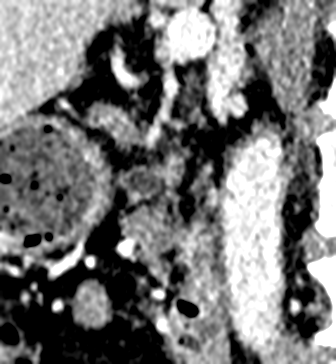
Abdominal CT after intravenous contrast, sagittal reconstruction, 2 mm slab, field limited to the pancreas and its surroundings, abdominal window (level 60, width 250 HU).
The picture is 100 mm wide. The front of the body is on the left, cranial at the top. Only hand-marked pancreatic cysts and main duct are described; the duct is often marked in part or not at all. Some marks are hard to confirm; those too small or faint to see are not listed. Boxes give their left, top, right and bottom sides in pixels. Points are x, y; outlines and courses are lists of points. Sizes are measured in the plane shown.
Description: Pancreatic cystic lesion, about 11 by 8 mm in this plane. It measures about 15 HU. Outline of the cyst: (138, 167) (150, 169) (160, 176) (163, 179) (162, 185) (144, 194) (131, 190) (128, 184) (129, 175).
Summary: 11 mm cystic lesion in the pancreas.